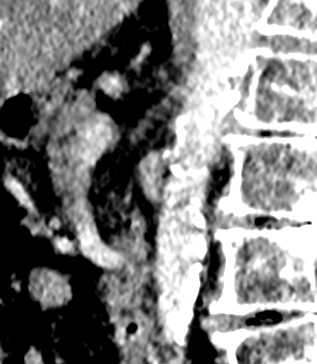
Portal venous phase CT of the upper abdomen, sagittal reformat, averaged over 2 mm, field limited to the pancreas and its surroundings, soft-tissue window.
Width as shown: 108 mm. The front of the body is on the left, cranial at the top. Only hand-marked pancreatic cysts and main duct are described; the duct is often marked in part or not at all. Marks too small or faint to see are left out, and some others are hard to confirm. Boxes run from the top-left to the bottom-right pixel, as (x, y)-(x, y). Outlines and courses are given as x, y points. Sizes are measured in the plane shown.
Pancreatic cyst, about 8 by 4 mm in this plane. Outline of the cyst: (71, 129) (75, 131) (75, 134) (69, 138) (66, 145) (60, 148) (57, 143) (58, 137) (66, 134).